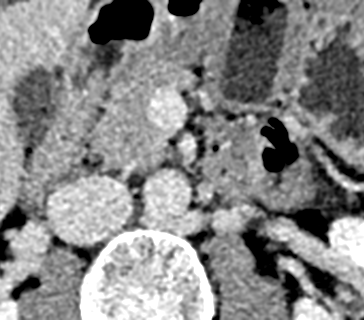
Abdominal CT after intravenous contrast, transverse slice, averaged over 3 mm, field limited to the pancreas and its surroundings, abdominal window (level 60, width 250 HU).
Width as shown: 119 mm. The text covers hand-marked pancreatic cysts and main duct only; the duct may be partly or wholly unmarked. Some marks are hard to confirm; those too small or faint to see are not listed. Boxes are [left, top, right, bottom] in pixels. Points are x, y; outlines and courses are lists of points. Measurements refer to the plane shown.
- Cysts: A cystic lesion is seen in the pancreas; it measures about 3 mm here.
- Position: Cyst at (126, 138).
- Impression: Pancreatic cystic lesion.